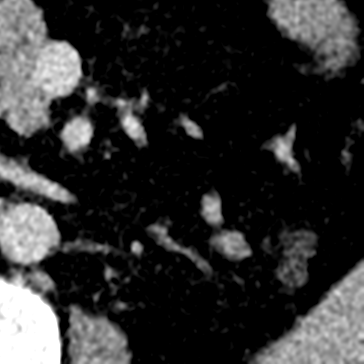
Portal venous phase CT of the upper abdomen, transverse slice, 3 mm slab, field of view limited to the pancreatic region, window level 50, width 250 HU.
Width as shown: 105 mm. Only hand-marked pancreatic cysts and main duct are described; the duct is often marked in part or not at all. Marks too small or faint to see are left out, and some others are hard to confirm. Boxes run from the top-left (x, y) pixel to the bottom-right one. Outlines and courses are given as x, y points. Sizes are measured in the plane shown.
On this image: Pancreatic cyst, about 16 x 8 mm in this plane. Its attenuation is about 0 HU. Outline of the cyst: 299,233 306,235 311,242 310,249 299,255 300,262 304,269 304,276 295,285 285,286 278,277 278,269 286,256 290,241.
Impression: Pancreatic cyst.